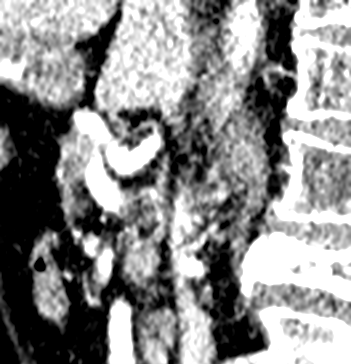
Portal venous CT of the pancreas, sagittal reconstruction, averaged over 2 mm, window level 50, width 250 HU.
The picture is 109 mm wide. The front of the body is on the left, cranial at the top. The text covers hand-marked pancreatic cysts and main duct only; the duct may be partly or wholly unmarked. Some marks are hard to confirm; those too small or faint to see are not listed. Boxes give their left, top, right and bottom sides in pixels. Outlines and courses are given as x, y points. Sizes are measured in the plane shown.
Pancreatic cystic lesion, about 8 x 6 mm in this plane. Cyst at left=128, top=197, right=150, bottom=222.